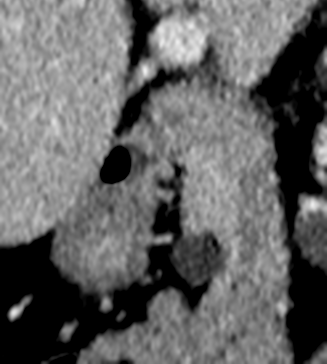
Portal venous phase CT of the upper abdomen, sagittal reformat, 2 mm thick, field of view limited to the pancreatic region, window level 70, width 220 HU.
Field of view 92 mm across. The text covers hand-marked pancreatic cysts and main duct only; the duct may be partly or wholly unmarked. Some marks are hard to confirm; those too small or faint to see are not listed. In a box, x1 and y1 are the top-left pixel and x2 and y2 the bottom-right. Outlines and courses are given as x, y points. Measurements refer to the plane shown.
FINDINGS: Pancreatic cystic lesion, about 1.6 x 1.4 cm in this plane. Its attenuation is about 10 HU. The edge of the cyst runs through 202,232 210,232 225,247 222,267 218,273 205,280 199,278 183,278 173,267 169,255 178,241.
Conclusion: Cystic lesion in the pancreas.